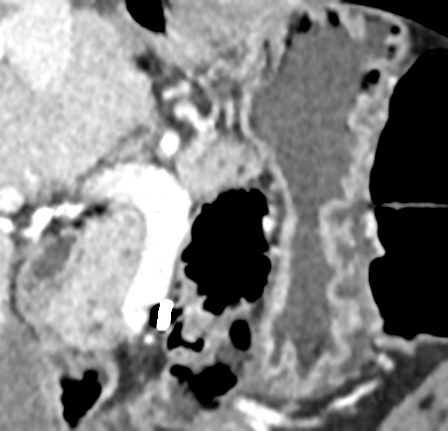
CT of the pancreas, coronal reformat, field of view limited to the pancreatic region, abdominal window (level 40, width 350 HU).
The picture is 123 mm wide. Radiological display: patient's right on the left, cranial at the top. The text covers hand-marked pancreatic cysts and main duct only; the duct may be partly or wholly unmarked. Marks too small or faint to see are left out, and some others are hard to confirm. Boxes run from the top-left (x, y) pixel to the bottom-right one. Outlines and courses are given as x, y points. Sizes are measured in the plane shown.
On this image: The main pancreatic duct meets this plane in two places, about 2 mm wide. First duct segment at (128, 252). Position of the second duct segment: (202, 159).
Impression: Main duct up to about 2 mm wide where seen.